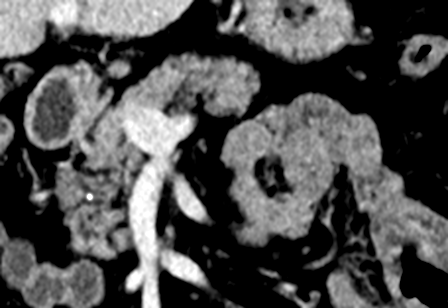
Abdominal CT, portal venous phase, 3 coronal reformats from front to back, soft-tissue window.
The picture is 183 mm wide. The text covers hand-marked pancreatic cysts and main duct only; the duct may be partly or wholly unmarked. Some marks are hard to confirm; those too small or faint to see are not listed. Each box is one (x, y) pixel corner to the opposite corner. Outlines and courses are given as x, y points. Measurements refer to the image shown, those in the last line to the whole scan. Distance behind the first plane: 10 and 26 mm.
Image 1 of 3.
The main pancreatic duct meets this plane in two places, about 4 mm in diameter. First duct segment at (121, 135). Course of the second duct segment: 191,72 211,71.
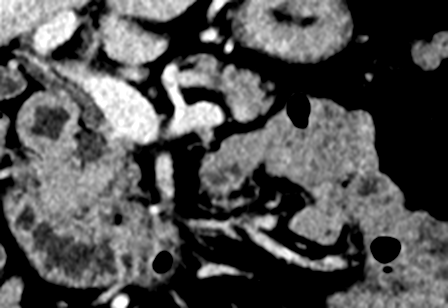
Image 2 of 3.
This plane shows a cystic lesion in the pancreas, about 1.5 x 1.3 cm. It measures about 20 HU. The main pancreatic duct is cut across, about 3 mm in diameter. Position of the cyst: (76, 130) to (111, 163). Main duct at (126, 167).
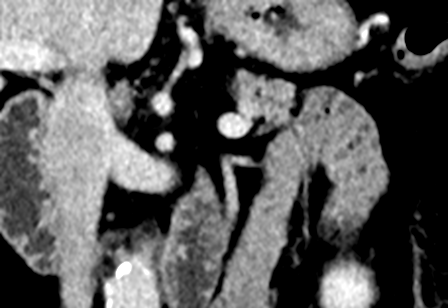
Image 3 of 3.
Pancreatic cystic lesion, about 4 mm in this plane. The main pancreatic duct is cut across, about 2 mm in caliber. Cyst: (257, 92). Main duct: (270, 98).
Impression: Two pancreatic cysts; the largest measures up to 20 mm. Main pancreatic duct up to about 4 mm.